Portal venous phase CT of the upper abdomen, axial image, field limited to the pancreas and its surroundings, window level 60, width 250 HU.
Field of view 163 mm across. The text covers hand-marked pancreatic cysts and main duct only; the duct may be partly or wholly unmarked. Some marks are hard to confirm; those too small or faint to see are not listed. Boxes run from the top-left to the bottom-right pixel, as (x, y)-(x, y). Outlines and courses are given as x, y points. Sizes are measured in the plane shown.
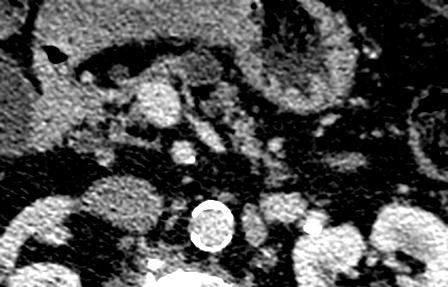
On this image: Pancreatic cystic lesion, about 11 x 8 mm in this plane. Cyst: (186, 59)-(212, 79).
IMPRESSION: Cystic lesion in the pancreas.